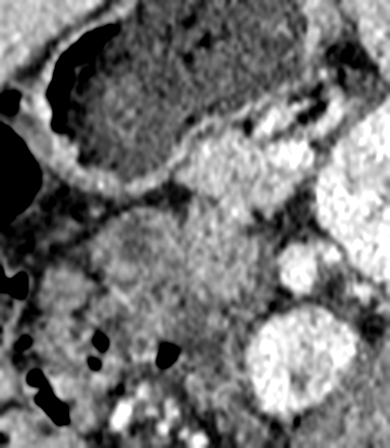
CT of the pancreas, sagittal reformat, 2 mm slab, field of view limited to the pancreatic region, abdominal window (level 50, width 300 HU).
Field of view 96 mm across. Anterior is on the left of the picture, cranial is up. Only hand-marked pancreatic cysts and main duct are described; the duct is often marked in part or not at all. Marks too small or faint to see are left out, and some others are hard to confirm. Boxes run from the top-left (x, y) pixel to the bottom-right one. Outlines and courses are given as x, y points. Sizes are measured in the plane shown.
FINDINGS: No pancreatic cyst is seen on this plane. The main duct crosses this plane, about 2 mm in diameter. Main duct at (234, 172).
Summary: Main duct up to about 2 mm wide where seen.